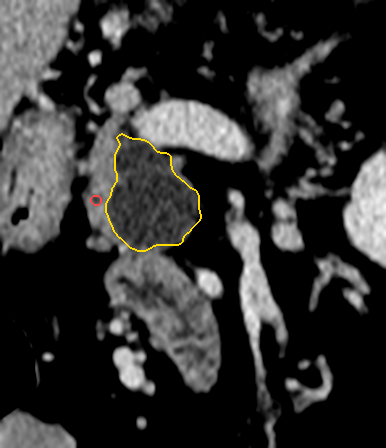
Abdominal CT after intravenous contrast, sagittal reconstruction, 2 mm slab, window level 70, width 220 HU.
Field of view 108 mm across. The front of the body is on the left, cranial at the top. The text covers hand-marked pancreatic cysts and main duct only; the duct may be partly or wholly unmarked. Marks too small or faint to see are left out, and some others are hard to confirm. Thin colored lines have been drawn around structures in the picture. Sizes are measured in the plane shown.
The structure outlined in yellow is a cystic lesion of the pancreas. The structure outlined in red is the main pancreatic duct. A cyst is seen in the pancreas; it measures about 3.4 x 2.5 cm here. It measures about 5 HU. The main pancreatic duct is cut across, about 2 mm wide.